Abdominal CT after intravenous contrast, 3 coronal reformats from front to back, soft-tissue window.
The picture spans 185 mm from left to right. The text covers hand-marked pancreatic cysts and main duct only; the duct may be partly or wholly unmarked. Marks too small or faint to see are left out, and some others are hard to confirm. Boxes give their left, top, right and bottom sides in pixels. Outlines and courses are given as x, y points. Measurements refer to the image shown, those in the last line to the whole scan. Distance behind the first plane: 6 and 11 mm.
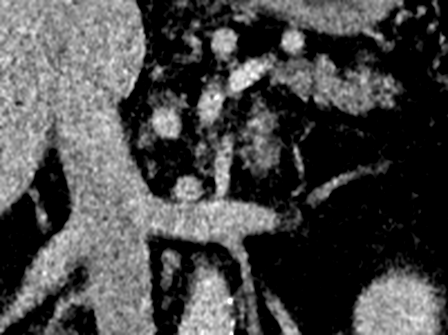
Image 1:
Pancreatic cyst, about 6 x 4 mm in this plane. Position of the cyst: left=359, top=51, right=372, bottom=60.
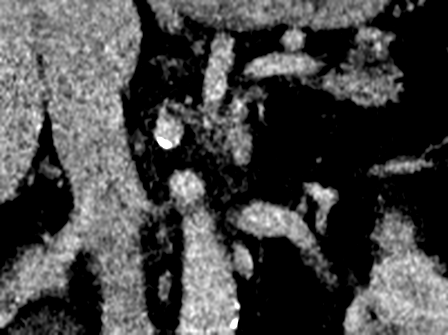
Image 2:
A cyst is seen in the pancreas; it measures about 2.0 x 1.2 cm here. It measures about 0 HU. Cyst at left=347, top=44, right=392, bottom=79.
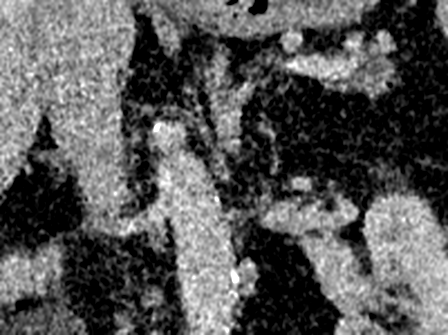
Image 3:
There is a pancreatic cyst, measuring about 12 x 4 mm on this plane. Cyst: left=357, top=65, right=385, bottom=74.
Summary: Pancreatic cyst, up to 21 mm.